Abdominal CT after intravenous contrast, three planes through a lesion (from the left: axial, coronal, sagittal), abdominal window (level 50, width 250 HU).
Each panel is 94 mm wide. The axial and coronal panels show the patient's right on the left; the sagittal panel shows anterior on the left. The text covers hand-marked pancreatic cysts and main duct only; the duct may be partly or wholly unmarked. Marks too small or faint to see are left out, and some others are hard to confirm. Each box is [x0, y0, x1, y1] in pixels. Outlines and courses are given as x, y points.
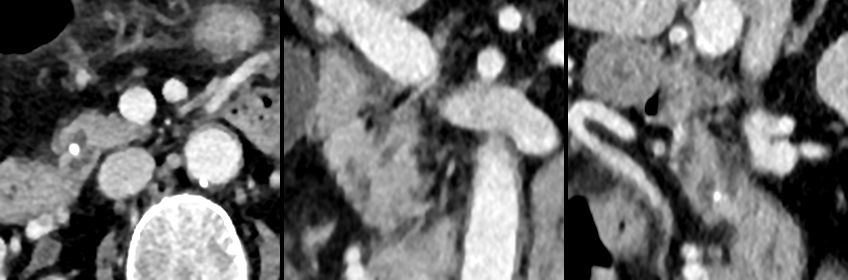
All three panels show a cystic lesion in the pancreas. Dimensions on these planes: 5 (transverse) x 5 (AP) x 10 (craniocaudal) mm. The main duct can be seen on the axial, coronal and sagittal panels, about 4 mm in diameter. Cyst on the axial panel: [73, 131, 86, 145]. Position of the cyst on the coronal panel: [358, 174, 370, 202]. Cyst on the sagittal panel: [698, 174, 713, 204].